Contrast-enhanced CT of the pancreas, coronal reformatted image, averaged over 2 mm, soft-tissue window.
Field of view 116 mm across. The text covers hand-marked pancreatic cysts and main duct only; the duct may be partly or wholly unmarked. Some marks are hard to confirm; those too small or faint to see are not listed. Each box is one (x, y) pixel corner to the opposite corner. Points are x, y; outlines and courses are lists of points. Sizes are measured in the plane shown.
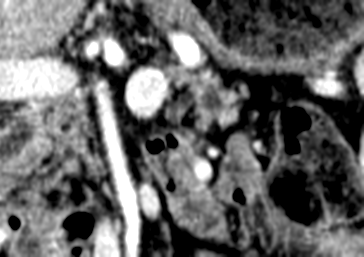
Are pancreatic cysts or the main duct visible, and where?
Pancreatic cystic lesion, about 8 x 6 mm in this plane. Position of the cyst: (203, 86) to (223, 107).